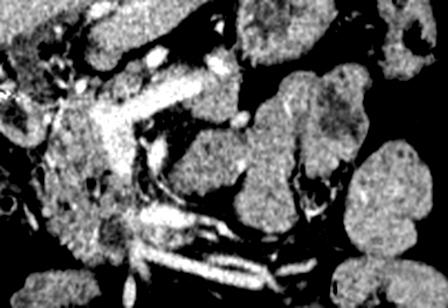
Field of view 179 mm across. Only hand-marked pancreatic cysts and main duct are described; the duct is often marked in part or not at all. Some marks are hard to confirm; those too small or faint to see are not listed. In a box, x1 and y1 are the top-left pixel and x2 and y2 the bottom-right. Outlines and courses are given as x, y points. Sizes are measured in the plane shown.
Portal venous phase CT of the upper abdomen, coronal reconstruction, field of view limited to the pancreatic region, soft-tissue window.
FINDINGS: This plane shows a cyst in the pancreas, about 1.5 x 1.2 cm. Its attenuation is about 10 HU. The main pancreatic duct meets this plane in two places, about 2 mm wide. Cyst: x1=98 y1=216 x2=126 y2=252. First duct segment: (82, 132). Second duct segment: (227, 90).
Conclusion: 15 mm cyst in the pancreas. Main pancreatic duct up to about 2 mm in this view.